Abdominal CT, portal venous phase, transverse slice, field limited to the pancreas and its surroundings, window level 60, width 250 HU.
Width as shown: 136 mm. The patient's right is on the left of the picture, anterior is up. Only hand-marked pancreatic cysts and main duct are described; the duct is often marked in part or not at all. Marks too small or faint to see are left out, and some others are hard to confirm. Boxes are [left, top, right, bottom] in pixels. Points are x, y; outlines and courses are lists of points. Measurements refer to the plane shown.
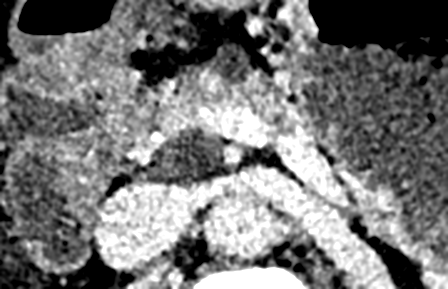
Findings: There are two pancreatic cystic lesions in view. From left to right on the picture: The first is about 22 x 16 mm. The second is about 14 by 11 mm. The first measures about 10 HU, against about 135 HU in the tissue around it. The second measures about 10 HU. The edge of the first cyst runs through 194,127 200,127 221,138 222,143 218,152 218,159 221,166 199,182 188,184 161,170 157,166 157,163 181,131. Outline of the second cyst: 227,41 239,45 243,49 248,60 249,71 245,79 240,83 227,83 210,66 210,61 218,47 223,42.
Impression: Two cystic lesions of the pancreas on this image.